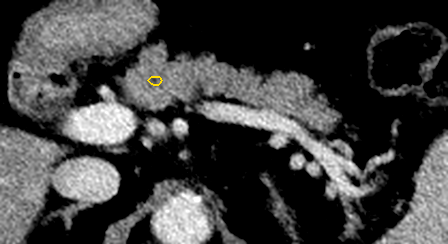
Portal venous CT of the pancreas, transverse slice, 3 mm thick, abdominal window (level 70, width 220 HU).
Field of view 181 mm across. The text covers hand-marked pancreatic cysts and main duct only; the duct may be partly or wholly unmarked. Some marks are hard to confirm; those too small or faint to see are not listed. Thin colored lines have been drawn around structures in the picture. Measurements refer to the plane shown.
The yellow outline marks the main pancreatic duct. This slice does not pass through a cyst. The main pancreatic duct is cut across, about 3 mm wide.